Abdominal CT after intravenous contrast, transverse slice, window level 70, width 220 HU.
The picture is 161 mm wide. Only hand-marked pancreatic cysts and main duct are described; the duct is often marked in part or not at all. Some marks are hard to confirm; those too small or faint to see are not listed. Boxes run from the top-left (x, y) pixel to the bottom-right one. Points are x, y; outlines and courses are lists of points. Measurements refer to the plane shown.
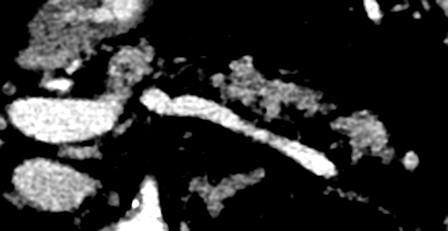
This slice does not pass through a cyst. The main duct crosses this plane, about 3 mm in caliber. Main duct: (126, 68).